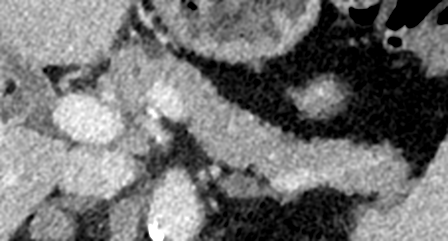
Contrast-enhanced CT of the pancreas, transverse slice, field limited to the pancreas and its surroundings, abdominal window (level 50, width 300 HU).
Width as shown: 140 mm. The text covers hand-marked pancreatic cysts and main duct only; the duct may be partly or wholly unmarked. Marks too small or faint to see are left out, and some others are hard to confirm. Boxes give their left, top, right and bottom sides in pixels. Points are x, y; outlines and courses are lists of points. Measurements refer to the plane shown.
Two pancreatic cysts are seen on this slice. They are listed from left to right on the picture. The first measures about 3 mm. The second measures about 7 by 6 mm. Position of the first cyst: (135, 71). Position of the second cyst: left=143, top=40, right=163, bottom=61.